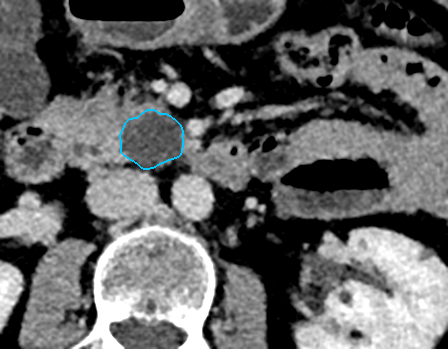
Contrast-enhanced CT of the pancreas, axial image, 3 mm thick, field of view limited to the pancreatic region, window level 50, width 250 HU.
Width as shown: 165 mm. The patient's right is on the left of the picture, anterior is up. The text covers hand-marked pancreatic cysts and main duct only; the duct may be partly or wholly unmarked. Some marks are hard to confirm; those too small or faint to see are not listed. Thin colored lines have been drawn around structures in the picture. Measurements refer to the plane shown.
{"outlines": "The blue outline marks a pancreatic cyst.", "cysts": "There is a pancreatic cyst, measuring about 24 x 20 mm on this slice.", "measurements": "Its attenuation is about 10 HU.", "impression": "Cyst in the pancreas."}